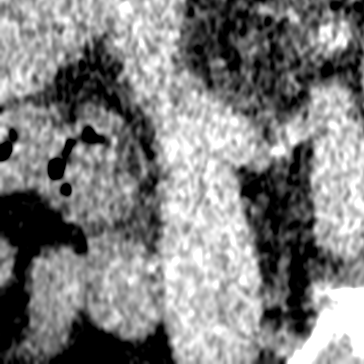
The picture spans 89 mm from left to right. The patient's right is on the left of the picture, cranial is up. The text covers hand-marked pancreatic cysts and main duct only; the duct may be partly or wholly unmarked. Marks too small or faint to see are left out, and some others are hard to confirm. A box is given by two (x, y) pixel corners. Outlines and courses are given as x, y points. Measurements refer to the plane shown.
Contrast-enhanced CT of the pancreas, coronal reformatted image, window level 50, width 250 HU.
There is a pancreatic cyst, measuring about 8 by 6 mm on this plane. The edge of the cyst runs through (131, 217) (144, 217) (149, 221) (153, 226) (149, 239) (145, 241) (126, 241) (123, 239) (124, 234) (120, 225).